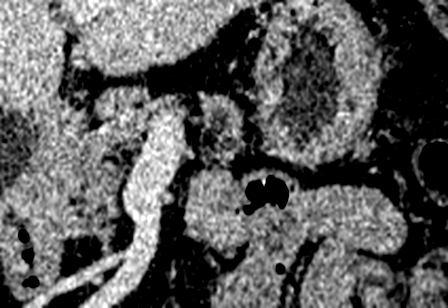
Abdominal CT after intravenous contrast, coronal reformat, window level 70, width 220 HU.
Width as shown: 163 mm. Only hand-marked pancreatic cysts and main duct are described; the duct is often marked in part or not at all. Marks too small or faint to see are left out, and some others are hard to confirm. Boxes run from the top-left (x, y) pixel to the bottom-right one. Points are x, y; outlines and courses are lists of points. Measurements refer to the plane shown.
Description: Pancreatic cystic lesion, about 17 by 7 mm in this plane. Its attenuation is about 15 HU; the surrounding tissue measures about 65 HU. Outline of the cyst: 216,107 222,108 228,117 227,119 229,125 225,133 231,137 236,144 235,147 230,150 222,147 222,135 213,130 211,127 210,120 212,111.
IMPRESSION: 17 mm cystic lesion in the pancreas.